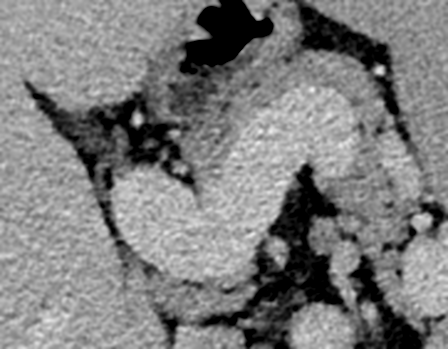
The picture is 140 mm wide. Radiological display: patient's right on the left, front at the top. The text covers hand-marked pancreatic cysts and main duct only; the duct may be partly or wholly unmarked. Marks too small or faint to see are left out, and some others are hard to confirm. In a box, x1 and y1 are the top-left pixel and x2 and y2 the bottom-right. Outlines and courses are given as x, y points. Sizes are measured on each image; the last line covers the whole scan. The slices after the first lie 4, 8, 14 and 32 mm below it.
Portal venous phase CT of the upper abdomen, series of 5 axial images, cranial to caudal, soft-tissue window.
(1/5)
No pancreatic cyst is seen on this slice. The main duct crosses this plane, about 3 mm wide. Main duct: (223, 134).
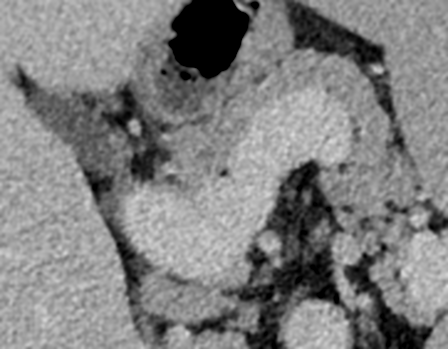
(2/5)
The main duct crosses this plane, about 3 mm in caliber. Main duct: (202, 154).
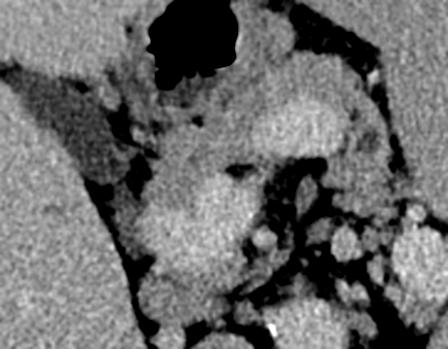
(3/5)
This slice shows a cystic lesion in the pancreas, about 8 x 7 mm. The main pancreatic duct is cut across, about 2 mm in caliber. Cyst at x1=356 y1=129 x2=378 y2=153. Position of the main duct: (192, 160).
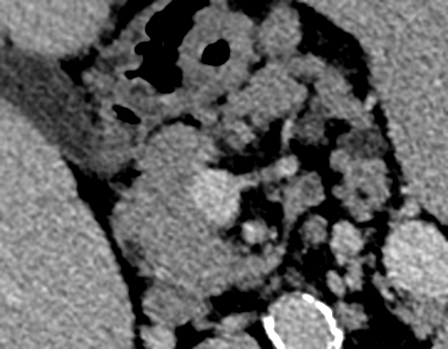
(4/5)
This slice shows a cystic lesion in the pancreas, about 14 x 10 mm. It measures about 10 HU. Cyst at x1=339 y1=129 x2=382 y2=159.
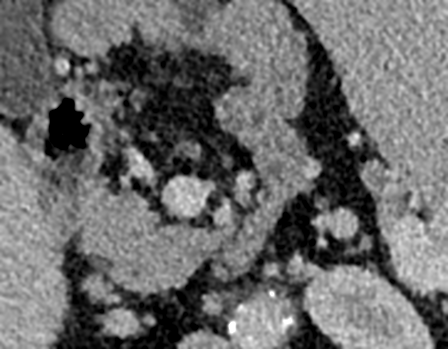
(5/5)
This slice shows a cystic lesion in the pancreas, about 3 mm. Cyst: (136, 273).
Impression: Two pancreatic cysts; the largest measures up to 16 mm.